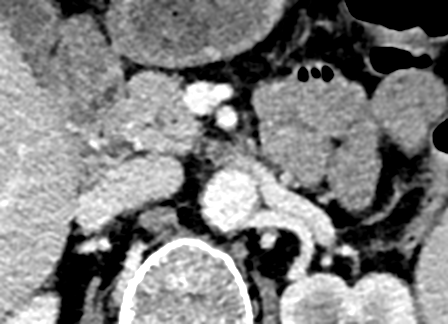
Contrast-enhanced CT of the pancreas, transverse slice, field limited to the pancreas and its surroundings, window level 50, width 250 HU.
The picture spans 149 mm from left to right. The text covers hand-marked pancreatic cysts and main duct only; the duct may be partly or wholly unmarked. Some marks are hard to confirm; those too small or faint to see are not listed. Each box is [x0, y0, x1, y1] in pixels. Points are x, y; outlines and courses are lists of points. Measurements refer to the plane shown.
- Cysts: This slice does not pass through a cyst.
- Main duct: The main duct crosses this plane, about 3 mm in caliber.
- Position: Position of the main duct: (157, 119).
- Impression: Main duct up to about 3 mm wide where seen.